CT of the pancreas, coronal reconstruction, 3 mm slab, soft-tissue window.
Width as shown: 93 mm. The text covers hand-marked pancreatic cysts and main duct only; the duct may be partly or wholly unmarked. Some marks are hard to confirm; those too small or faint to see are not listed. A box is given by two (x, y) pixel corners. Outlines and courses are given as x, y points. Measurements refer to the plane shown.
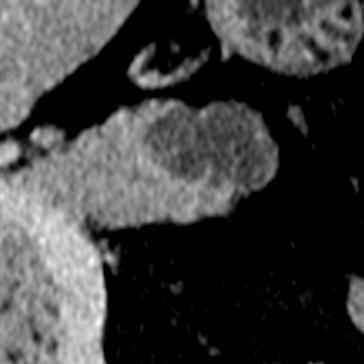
FINDINGS: This plane shows a cystic lesion in the pancreas, about 3.4 x 2.0 cm. Its attenuation is about 10 HU. The edge of the cyst runs through (217, 102) (239, 102) (254, 111) (256, 114) (253, 121) (254, 136) (274, 146) (275, 157) (266, 174) (248, 186) (209, 171) (193, 180) (185, 179) (166, 169) (165, 152) (155, 151) (145, 142) (148, 127) (156, 118) (179, 110) (202, 120).
Conclusion: Cystic lesion in the pancreas.